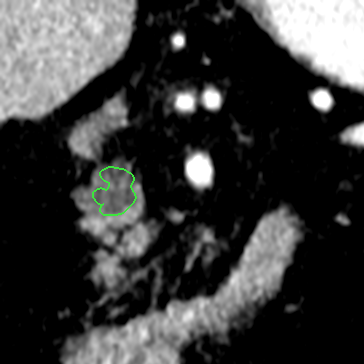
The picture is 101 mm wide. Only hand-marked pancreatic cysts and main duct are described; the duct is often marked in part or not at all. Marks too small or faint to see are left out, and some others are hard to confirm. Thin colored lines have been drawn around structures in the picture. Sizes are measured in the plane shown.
CT of the pancreas, coronal reconstruction, 2 mm thick, abdominal window (level 50, width 250 HU).
On this image: The structure outlined in green is a cystic lesion of the pancreas. Pancreatic cyst, about 13 by 12 mm in this plane.
Conclusion: Cyst in the pancreas.